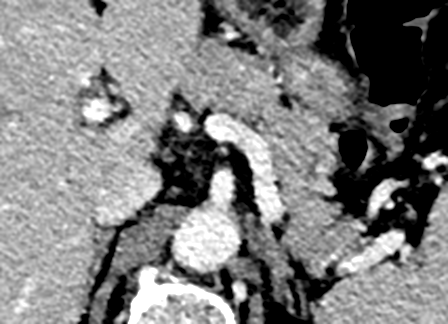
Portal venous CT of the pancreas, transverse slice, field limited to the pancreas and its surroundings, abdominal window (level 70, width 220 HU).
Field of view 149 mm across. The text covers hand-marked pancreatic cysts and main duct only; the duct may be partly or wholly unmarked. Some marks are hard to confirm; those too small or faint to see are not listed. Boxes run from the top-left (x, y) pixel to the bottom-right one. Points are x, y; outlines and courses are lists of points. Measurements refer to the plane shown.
This slice does not pass through a cyst. An 11 mm stretch of the main pancreatic duct lies in the plane, about 3 mm in caliber. Course of the main duct: 304,148 311,171.